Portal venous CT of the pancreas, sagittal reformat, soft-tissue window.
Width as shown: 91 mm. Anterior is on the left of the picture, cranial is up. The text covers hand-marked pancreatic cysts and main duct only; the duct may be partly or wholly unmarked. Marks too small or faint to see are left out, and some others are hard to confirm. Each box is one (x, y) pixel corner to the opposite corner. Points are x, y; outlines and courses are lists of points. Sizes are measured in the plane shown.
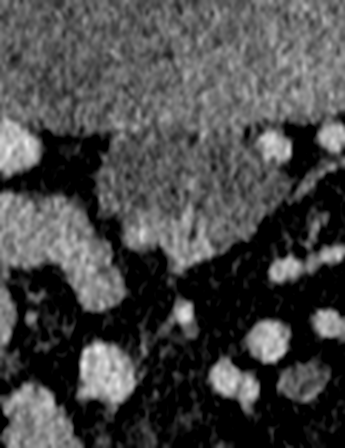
A cystic lesion is seen in the pancreas; it measures about 51 x 31 mm here. Its attenuation is about 10 HU. Position of the cyst: (95, 125) to (287, 250).